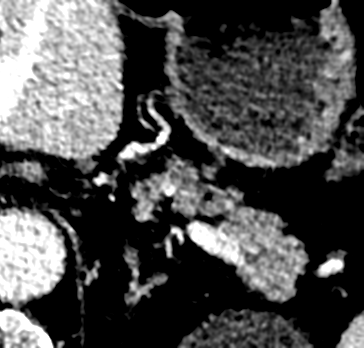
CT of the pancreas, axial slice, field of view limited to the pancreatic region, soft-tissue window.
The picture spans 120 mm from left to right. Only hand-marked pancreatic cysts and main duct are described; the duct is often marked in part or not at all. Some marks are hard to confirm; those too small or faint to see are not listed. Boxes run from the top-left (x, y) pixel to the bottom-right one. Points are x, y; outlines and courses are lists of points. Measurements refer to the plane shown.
This slice shows a cystic lesion in the pancreas, about 5 mm. Cyst at (250, 258).